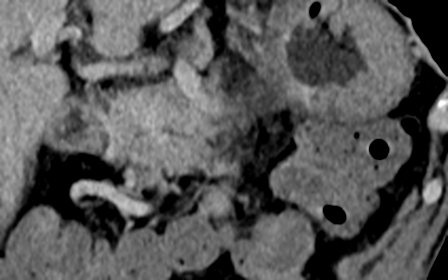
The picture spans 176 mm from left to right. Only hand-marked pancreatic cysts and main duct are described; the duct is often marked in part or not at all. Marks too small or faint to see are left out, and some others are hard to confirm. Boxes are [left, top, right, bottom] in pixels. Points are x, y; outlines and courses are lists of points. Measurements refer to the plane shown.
Abdominal CT after intravenous contrast, coronal reconstruction, averaged over 2 mm, field limited to the pancreas and its surroundings, soft-tissue window.
The main duct crosses this plane, about 2 mm wide. Main duct: (137, 134).